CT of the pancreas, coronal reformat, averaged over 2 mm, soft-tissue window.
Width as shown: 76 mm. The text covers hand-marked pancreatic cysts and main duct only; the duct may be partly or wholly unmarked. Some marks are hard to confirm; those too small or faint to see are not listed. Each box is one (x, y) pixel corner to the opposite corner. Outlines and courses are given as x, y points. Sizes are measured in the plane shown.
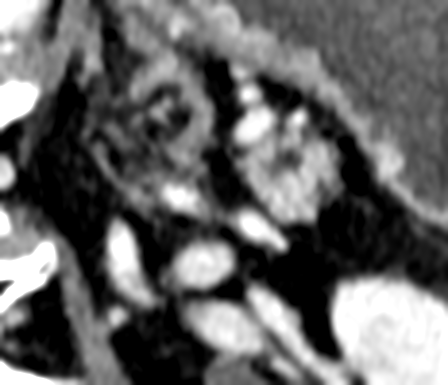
The main pancreatic duct is cut across, about 4 mm in caliber. Main duct: (285, 158).